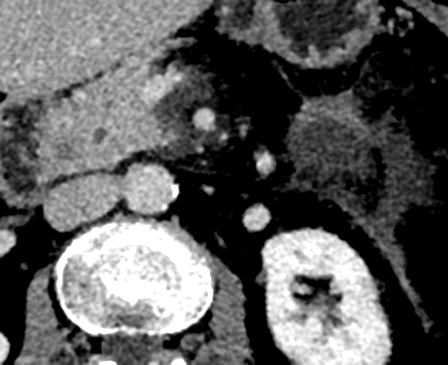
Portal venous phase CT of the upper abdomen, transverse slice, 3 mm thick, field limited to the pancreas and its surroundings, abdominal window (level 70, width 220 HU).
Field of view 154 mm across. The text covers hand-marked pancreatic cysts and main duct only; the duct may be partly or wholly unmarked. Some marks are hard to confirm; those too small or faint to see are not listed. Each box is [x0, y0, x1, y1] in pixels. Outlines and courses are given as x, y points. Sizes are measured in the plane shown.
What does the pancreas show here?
The main duct crosses this plane, about 3 mm in caliber. Main duct: (99, 133).